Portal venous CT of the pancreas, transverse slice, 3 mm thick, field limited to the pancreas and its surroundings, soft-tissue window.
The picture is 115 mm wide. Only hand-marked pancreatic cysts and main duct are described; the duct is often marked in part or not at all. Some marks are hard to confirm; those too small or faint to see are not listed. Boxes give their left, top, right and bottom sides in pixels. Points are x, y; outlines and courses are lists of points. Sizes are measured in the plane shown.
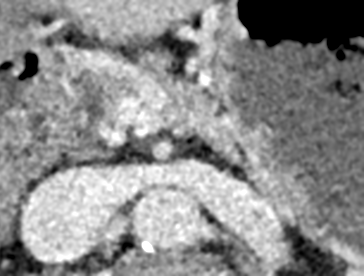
FINDINGS: The main pancreatic duct is cut across, about 2 mm in caliber. Main duct: (189, 102).
Summary: Main pancreatic duct up to about 2 mm in this view.